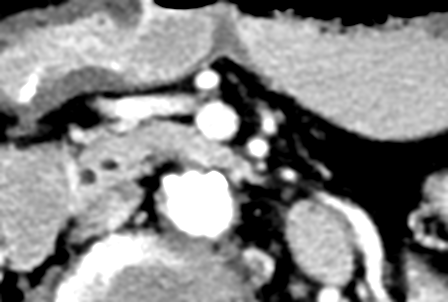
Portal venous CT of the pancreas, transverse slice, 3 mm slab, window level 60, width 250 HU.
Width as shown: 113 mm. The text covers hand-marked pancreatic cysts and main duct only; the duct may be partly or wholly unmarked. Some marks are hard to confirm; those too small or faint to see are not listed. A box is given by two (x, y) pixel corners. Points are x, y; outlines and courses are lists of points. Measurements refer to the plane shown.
The main pancreatic duct is cut across, about 4 mm in diameter. Main duct at (110, 165).